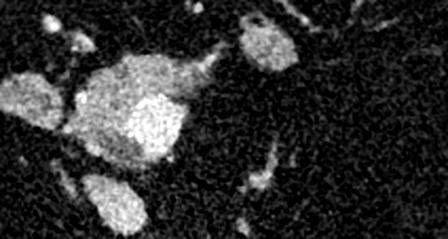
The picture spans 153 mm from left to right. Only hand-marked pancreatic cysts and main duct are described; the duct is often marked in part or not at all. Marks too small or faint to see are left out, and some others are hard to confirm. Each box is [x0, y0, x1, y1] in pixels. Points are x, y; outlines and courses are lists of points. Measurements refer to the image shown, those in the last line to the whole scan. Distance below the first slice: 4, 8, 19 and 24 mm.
Contrast-enhanced CT of the pancreas, 5 axial slices from top to bottom, soft-tissue window.
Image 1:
There are two pancreatic cysts in view. They are listed from left to right, the upper first where one lies above another. The first is about 4 mm. The second is about 17 x 8 mm. First cyst at (114, 105). Second cyst: [97, 130, 141, 160].
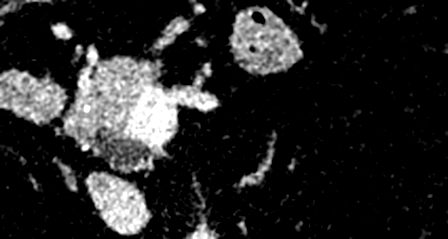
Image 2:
Pancreatic cyst, about 2.1 x 1.0 cm in this plane. Cyst: [88, 128, 148, 168].
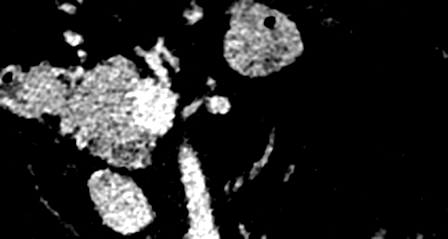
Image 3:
Pancreatic cyst, about 12 x 8 mm in this plane. Cyst at [112, 138, 142, 162].
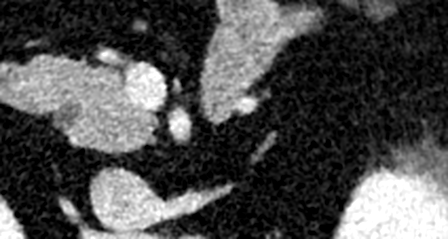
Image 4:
Pancreatic cyst, about 10 x 8 mm in this plane. Position of the cyst: [55, 102, 80, 124].
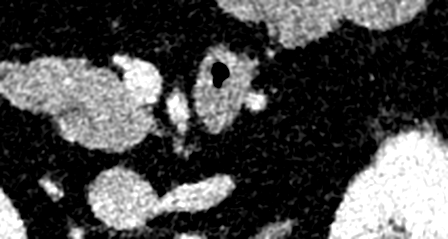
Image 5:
This slice shows a cyst in the pancreas, about 7 by 4 mm. Cyst: [62, 105, 81, 116].
Impression: Three cystic lesions of the pancreas, the largest 22 mm.